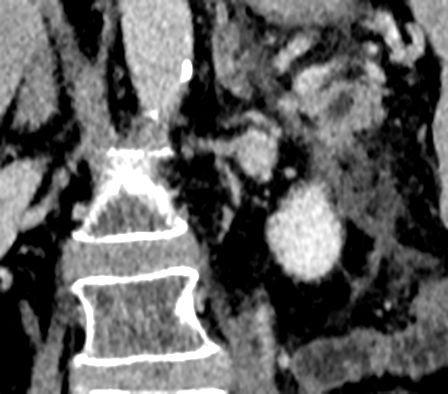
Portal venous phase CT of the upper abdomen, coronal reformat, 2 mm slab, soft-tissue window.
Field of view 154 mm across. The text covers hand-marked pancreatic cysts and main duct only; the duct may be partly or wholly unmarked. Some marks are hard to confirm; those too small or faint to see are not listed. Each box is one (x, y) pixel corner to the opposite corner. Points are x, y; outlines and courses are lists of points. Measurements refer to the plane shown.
Findings: A cystic lesion is seen in the pancreas; it measures about 11 x 7 mm here. It measures about 5 HU, against about 80 HU in the tissue around it. Cyst at (326, 93) to (354, 121).
Impression: Pancreatic cystic lesion.